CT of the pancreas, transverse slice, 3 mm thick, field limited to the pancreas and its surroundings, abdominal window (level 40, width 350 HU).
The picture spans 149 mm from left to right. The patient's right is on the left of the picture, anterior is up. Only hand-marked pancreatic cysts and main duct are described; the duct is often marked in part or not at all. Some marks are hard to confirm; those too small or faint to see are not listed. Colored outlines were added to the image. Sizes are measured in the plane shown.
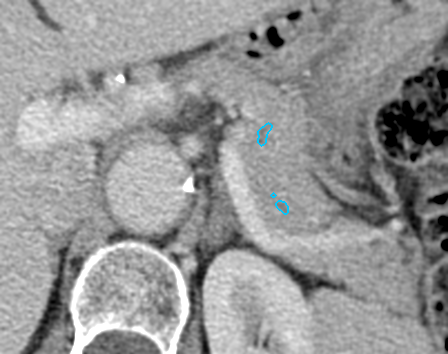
{"outlines": "The blue outline marks the main pancreatic duct.", "cysts": "No pancreatic cyst is seen on this slice.", "main duct": "The main duct is cut in two separate segments on this slice, about 3 mm in diameter.", "impression": "Main duct up to about 3 mm wide where seen."}